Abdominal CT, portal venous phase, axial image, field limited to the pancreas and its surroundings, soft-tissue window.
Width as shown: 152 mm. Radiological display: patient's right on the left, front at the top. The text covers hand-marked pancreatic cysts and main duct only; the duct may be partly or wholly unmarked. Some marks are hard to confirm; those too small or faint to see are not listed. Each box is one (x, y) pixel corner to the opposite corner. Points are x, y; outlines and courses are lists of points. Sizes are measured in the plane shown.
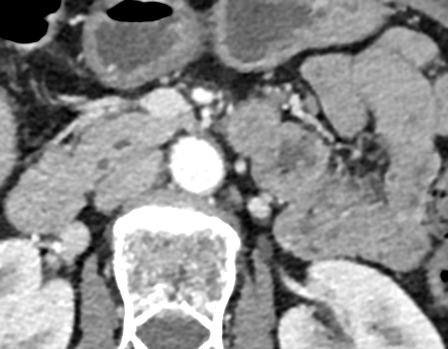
No pancreatic cyst is seen on this slice. The main duct crosses this plane, about 4 mm in caliber. Main duct at (118, 145).